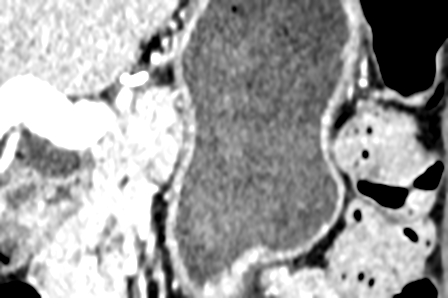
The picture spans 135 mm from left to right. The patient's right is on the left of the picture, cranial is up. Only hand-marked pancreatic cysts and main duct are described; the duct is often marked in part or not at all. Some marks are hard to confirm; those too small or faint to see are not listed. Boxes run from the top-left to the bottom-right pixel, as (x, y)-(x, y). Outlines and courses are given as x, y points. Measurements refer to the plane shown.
CT of the pancreas, coronal reformatted image, window level 50, width 250 HU.
A cyst is seen in the pancreas; it measures about 11 x 8 mm here. Its attenuation is about 120 HU. The main pancreatic duct is cut across, about 3 mm wide. Position of the cyst: (94, 224)-(122, 257). Main duct at (124, 180).